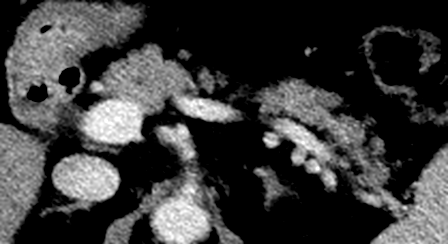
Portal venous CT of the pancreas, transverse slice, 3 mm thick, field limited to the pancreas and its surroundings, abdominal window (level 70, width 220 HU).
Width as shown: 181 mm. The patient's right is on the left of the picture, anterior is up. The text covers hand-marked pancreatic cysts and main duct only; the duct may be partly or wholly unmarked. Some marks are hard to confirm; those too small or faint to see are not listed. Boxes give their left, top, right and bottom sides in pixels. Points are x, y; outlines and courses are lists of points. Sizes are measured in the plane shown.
No pancreatic cyst is seen on this slice. The main pancreatic duct is cut across, about 3 mm in diameter. Position of the main duct: (138, 81).